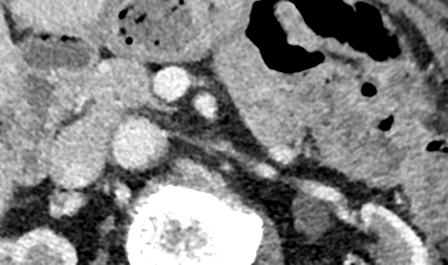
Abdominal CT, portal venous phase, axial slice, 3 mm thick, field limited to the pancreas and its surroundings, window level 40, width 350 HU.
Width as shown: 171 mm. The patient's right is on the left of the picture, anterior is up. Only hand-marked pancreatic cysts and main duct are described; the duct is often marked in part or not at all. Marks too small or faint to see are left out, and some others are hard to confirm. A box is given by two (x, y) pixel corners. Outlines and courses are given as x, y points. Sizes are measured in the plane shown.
This slice does not pass through a cyst. The main duct crosses this plane, about 3 mm wide. Position of the main duct: (117, 97).